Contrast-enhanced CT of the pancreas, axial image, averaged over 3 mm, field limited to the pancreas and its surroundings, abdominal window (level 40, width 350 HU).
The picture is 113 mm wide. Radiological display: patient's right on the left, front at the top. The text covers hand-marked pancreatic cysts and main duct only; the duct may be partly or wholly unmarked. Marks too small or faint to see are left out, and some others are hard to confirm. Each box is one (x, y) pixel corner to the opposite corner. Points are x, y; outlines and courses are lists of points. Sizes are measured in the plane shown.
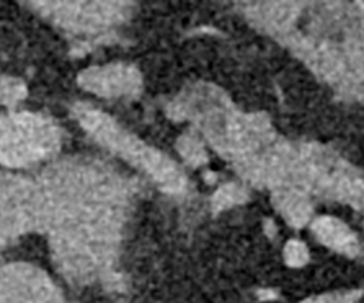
A cystic lesion is seen in the pancreas; it measures about 10 by 6 mm here. Cyst at (190, 90) to (220, 113).